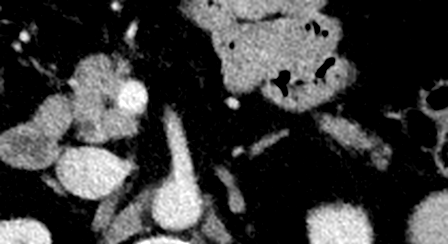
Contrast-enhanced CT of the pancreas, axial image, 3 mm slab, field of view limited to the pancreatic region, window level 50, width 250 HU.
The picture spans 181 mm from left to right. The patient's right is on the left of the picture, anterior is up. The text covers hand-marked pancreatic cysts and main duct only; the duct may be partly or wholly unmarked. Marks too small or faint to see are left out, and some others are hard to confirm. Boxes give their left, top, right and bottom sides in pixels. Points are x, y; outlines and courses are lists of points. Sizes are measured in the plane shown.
FINDINGS: A cyst is seen in the pancreas; it measures about 8 x 6 mm here. Cyst: left=101, top=94, right=116, bottom=110.
Summary: Cyst in the pancreas.